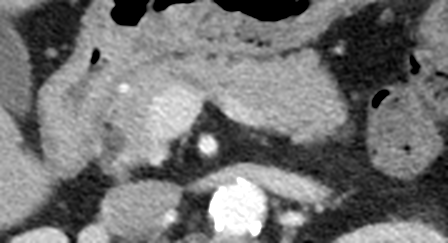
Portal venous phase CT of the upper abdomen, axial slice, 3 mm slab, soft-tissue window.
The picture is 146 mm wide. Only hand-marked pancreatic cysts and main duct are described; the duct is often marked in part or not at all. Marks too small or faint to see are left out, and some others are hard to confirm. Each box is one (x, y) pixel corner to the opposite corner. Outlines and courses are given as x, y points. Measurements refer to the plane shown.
FINDINGS: This slice does not pass through a cyst. The main duct crosses this plane, about 3 mm in caliber. Position of the main duct: (188, 78).
Summary: Main pancreatic duct up to about 3 mm in this view.